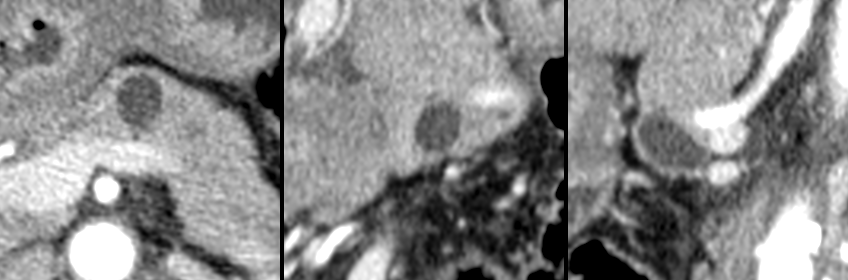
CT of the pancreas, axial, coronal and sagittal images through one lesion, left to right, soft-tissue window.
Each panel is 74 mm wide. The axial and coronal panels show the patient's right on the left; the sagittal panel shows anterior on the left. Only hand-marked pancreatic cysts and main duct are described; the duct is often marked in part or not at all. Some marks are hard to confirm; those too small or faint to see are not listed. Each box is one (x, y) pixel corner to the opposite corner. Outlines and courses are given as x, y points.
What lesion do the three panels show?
Pancreatic cystic lesion, seen in three planes. On these planes it measures about 12 mm transverse, 19 mm anteroposterior and 15 mm craniocaudal. Its attenuation is about 15 HU. The main pancreatic duct is visible on the axial, coronal and sagittal panels, about 3 mm in caliber. The lesion comes within 1 mm of the main duct. Outline of the cyst on the axial panel: 139,74 152,78 161,89 159,113 151,127 147,130 139,130 127,124 120,116 118,110 118,87 128,77. Outline of the cyst on the coronal panel: 443,101 451,102 458,111 460,120 459,134 446,152 425,155 415,141 415,123 422,109. The edge of the cyst on the sagittal panel runs through 652,114 663,115 676,123 705,149 711,159 693,168 682,170 665,169 659,165 646,152 638,133 638,129 644,119.